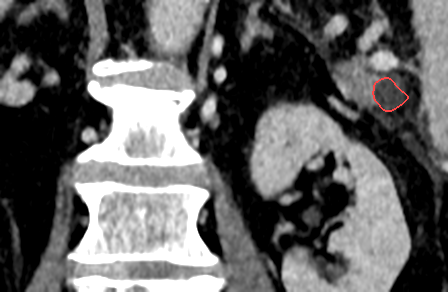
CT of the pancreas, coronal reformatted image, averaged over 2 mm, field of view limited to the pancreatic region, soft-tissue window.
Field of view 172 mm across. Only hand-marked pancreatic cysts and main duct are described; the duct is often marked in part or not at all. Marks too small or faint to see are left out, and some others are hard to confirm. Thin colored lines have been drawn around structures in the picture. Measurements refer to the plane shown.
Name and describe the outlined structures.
The red outline marks a pancreatic cyst. Pancreatic cyst, about 13 by 11 mm in this plane. Its attenuation is about 5 HU.